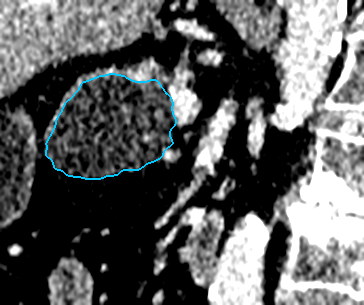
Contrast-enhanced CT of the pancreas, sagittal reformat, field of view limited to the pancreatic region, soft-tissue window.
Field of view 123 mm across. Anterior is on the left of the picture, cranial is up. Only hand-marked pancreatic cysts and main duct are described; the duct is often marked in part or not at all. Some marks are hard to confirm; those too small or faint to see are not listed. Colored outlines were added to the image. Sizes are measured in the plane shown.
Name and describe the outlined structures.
The blue outline marks a pancreatic cyst. This plane shows a cystic lesion in the pancreas, about 4.6 x 3.4 cm. Its attenuation is about 5 HU.